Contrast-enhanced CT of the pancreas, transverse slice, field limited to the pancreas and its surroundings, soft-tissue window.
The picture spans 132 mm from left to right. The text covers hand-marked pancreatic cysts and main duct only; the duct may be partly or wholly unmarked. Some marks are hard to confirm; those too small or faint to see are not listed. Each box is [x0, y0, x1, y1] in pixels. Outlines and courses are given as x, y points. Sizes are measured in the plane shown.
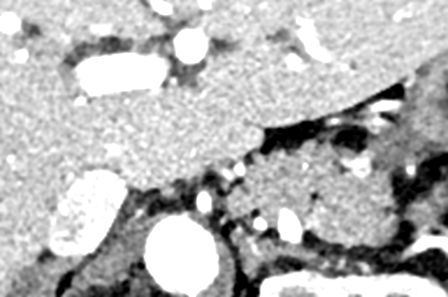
On this image: The main pancreatic duct is cut across, about 2 mm in diameter. Main duct: (283, 170).
IMPRESSION: Main duct up to about 2 mm wide where seen.